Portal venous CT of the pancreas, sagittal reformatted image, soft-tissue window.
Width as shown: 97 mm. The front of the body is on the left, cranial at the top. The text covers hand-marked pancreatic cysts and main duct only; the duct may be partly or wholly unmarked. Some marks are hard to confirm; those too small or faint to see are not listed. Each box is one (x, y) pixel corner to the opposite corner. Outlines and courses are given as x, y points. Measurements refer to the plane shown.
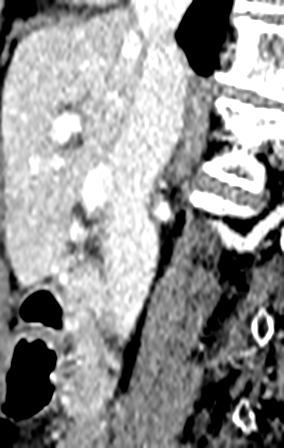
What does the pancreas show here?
This plane does not pass through a cyst. The main pancreatic duct is cut across, about 3 mm wide. Main duct at (110, 369).